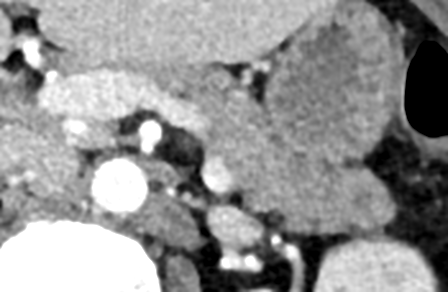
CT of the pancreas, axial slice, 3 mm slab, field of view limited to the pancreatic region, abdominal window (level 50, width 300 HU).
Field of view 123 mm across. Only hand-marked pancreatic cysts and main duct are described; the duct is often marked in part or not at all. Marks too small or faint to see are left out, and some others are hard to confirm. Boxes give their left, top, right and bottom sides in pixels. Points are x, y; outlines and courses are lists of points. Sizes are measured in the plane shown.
Findings: This slice does not pass through a cyst. The main pancreatic duct is cut across, about 2 mm in caliber. Position of the main duct: (224, 92).
IMPRESSION: Main pancreatic duct up to about 2 mm in this view.